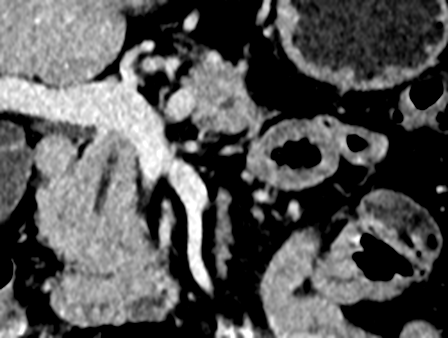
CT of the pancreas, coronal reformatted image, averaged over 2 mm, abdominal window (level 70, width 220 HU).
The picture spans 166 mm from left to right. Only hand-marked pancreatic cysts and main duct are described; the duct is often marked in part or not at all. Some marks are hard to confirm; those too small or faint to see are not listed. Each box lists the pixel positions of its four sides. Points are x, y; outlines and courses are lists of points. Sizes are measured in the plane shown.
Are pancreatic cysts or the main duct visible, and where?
This plane does not pass through a cyst. The main duct crosses this plane, about 3 mm in caliber. Position of the main duct: (229, 102).